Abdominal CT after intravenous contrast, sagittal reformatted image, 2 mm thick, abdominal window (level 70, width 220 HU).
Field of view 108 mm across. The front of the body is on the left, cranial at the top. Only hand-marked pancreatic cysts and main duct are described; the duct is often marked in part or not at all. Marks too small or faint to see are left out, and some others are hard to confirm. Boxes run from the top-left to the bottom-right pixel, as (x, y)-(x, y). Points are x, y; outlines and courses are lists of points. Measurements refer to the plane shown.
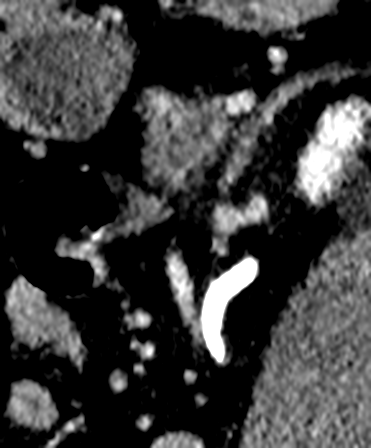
On this image: This plane does not pass through a cyst. The main pancreatic duct is cut across, about 2 mm in caliber. Main duct at (174, 139).
Impression: Main pancreatic duct up to about 2 mm in this view.